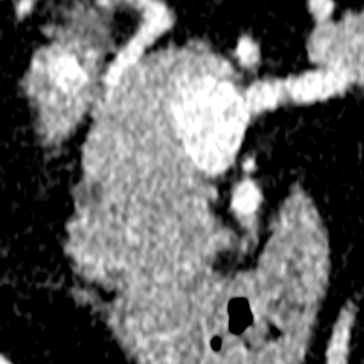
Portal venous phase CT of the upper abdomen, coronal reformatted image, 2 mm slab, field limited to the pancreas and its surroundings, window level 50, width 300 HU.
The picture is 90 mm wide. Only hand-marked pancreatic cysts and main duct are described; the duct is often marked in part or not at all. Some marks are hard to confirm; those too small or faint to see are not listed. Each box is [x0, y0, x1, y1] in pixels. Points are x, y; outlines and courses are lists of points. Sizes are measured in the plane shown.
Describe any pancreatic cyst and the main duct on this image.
There is a pancreatic cystic lesion, measuring about 7 by 4 mm on this plane. Position of the cyst: [78, 189, 104, 204].